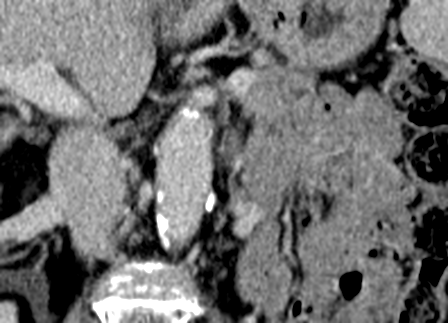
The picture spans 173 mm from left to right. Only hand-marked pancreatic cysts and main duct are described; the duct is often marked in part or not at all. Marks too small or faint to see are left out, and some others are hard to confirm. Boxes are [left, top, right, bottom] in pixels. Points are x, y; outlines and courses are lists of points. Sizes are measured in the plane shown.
Portal venous phase CT of the upper abdomen, coronal reconstruction, 3 mm slab, window level 60, width 250 HU.
This plane does not pass through a cyst. The main pancreatic duct is cut across, about 2 mm in caliber. Position of the main duct: (281, 80).